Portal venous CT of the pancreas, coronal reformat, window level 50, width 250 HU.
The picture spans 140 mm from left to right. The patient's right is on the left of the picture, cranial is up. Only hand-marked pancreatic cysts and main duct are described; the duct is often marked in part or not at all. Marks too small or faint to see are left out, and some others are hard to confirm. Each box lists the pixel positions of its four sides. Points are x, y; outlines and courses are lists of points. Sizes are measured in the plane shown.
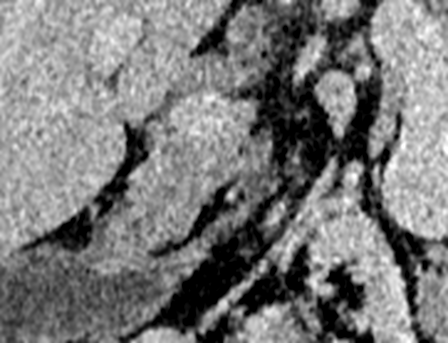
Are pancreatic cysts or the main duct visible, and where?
This plane shows a cyst in the pancreas, about 4 mm. Cyst: (136, 224).